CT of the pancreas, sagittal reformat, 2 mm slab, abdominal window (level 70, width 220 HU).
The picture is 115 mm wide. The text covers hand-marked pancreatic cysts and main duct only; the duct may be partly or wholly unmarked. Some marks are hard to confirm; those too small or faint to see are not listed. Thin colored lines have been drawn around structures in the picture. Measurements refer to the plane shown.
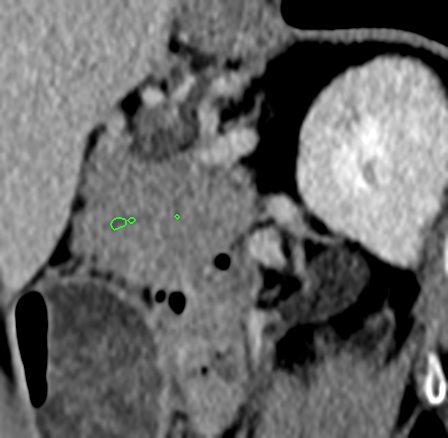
Findings: The green outline marks the main pancreatic duct. No pancreatic cyst is seen on this plane. The main duct crosses this plane, about 2 mm in caliber.
Summary: Main pancreatic duct up to about 2 mm in this view.